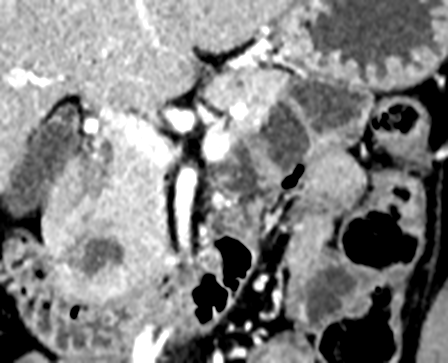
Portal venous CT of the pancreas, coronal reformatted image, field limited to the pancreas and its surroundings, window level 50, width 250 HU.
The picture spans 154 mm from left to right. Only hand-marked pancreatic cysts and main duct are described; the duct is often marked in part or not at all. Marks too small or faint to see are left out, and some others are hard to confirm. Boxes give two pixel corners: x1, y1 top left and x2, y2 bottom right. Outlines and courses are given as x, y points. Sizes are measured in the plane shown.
{"cysts": "A cyst is seen in the pancreas; it measures about 19 by 11 mm here.", "measurements": "It measures about 25 HU, against about 110 HU in the tissue around it.", "main duct": "The main pancreatic duct is cut across, about 2 mm in diameter.", "position": "The edge of the cyst runs through 107,237 114,239 119,244 122,251 122,259 120,263 106,264 93,275 89,276 70,262 70,258 72,256 78,258 83,254 87,244 96,239. Main duct at (240, 83).", "impression": "Cyst in the pancreas. Main pancreatic duct up to about 2 mm in this view."}